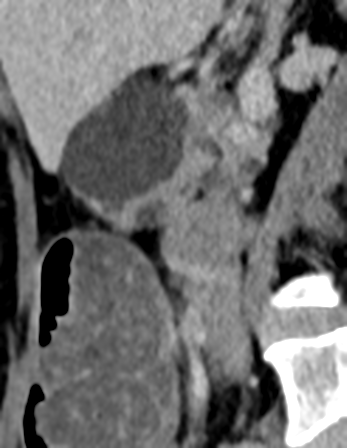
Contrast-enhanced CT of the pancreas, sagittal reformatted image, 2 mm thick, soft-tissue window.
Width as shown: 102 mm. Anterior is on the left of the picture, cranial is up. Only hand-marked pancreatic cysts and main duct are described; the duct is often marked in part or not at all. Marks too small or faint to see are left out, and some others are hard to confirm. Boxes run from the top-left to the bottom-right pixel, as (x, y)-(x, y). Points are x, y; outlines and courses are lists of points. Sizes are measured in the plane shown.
This plane shows four cystic lesions in the pancreas. From left to right on the picture: The first is about 4.2 x 3.1 cm. The second is about 8 by 4 mm. The third is about 6 x 4 mm. The fourth is about 7 by 2 mm. The attenuation of the first is about 10 HU. The main duct crosses this plane, about 4 mm in diameter. First cyst at (60, 73)-(186, 205). Position of the second cyst: (139, 205)-(164, 218). Third cyst at (241, 160)-(261, 173). Fourth cyst: (256, 118)-(280, 125). Main duct: (215, 149).